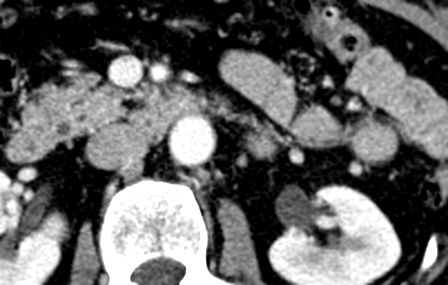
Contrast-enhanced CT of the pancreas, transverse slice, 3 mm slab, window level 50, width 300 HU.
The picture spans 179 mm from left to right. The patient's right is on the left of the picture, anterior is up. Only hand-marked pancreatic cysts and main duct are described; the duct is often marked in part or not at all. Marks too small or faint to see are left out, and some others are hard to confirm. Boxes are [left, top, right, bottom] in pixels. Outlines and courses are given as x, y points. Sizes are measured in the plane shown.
This slice does not pass through a cyst. The main pancreatic duct is cut across, about 3 mm in diameter. Main duct: (82, 117).